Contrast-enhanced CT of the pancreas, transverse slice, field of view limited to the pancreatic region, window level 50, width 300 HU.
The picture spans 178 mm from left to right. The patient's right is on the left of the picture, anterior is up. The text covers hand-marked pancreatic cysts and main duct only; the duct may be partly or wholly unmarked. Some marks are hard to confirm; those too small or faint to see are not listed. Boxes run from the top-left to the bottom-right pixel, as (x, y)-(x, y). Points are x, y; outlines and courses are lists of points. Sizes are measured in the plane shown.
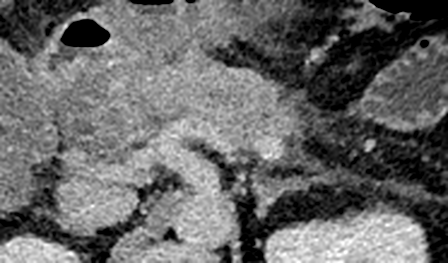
This slice does not pass through a cyst. The main pancreatic duct is cut across, about 3 mm in diameter. Main duct: (211, 95).